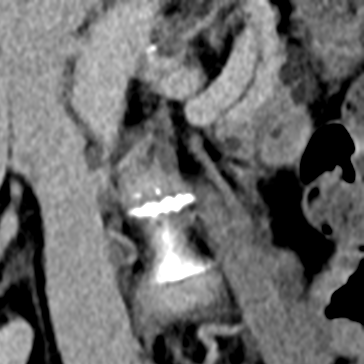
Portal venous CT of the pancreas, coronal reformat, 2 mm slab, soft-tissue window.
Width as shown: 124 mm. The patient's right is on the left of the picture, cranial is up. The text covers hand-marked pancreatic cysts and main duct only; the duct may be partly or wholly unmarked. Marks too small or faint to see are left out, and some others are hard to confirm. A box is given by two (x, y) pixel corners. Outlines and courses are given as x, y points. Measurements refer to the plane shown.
{"cysts": "This plane shows two cysts in the pancreas. From left to right on the picture: The first is about 6 by 4 mm. The second is about 20 by 11 mm.", "measurements": "The second measures about 5 HU.", "main duct": "The main duct crosses this plane, about 4 mm in caliber.", "position": "First cyst: (222, 139)-(240, 150). Outline of the second cyst: (294, 47) (302, 49) (303, 51) (300, 57) (304, 62) (311, 66) (310, 75) (303, 83) (307, 87) (316, 89) (318, 95) (310, 102) (296, 103) (290, 95) (290, 91) (293, 86) (282, 81) (280, 77) (285, 59) (290, 49). Main duct at (276, 133).", "impression": "Two cystic lesions of the pancreas on this image. Main pancreatic duct up to about 4 mm in this view."}